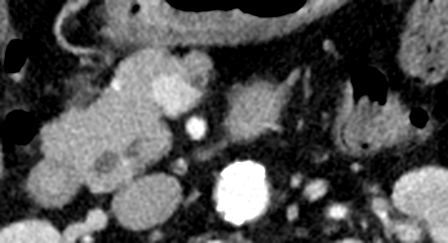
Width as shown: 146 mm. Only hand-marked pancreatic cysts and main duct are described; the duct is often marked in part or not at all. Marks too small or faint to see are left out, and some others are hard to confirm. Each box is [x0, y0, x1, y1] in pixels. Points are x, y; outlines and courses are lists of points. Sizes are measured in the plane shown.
Portal venous CT of the pancreas, axial slice, 3 mm thick, field limited to the pancreas and its surroundings, soft-tissue window.
No pancreatic cyst is seen on this slice. The main duct crosses this plane, about 4 mm in diameter. Main duct: (131, 151).